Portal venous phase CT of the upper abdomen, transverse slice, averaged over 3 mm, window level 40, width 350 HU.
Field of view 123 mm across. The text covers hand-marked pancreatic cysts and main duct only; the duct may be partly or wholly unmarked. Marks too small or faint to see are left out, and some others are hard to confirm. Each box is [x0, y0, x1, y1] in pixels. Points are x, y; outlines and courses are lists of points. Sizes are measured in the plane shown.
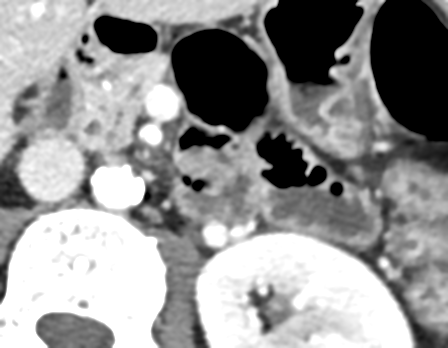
{"main duct": "The main pancreatic duct meets this plane in two places, about 2 mm wide.", "position": "Position of the first duct segment: (120, 113). Second duct segment: (135, 89).", "impression": "Main duct up to about 2 mm wide where seen."}